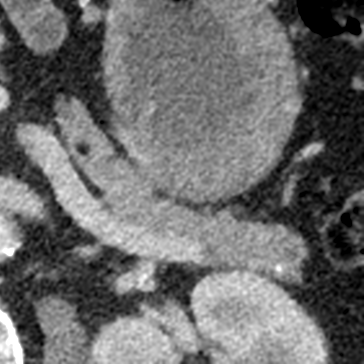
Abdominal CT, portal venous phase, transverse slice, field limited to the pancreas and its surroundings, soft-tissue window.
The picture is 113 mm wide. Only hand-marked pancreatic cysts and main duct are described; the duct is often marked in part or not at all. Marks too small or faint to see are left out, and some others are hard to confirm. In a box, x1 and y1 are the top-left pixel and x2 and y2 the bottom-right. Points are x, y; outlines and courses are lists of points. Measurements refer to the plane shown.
FINDINGS: There is a pancreatic cyst, measuring about 4 mm on this slice. Cyst at (290, 253).
IMPRESSION: Pancreatic cyst.